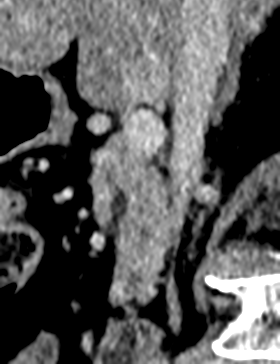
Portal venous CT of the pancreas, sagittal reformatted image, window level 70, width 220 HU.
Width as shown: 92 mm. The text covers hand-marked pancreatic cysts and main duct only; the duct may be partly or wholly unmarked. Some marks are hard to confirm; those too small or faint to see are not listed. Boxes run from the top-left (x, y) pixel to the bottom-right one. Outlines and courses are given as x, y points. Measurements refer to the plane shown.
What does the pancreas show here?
There is a pancreatic cyst, measuring about 15 by 6 mm on this plane. It comes within 1 mm of the main duct here. The main pancreatic duct meets this plane in two places, about 2 mm in caliber. Cyst at (107, 188) to (127, 232). Position of the first duct segment: (111, 183). Second duct segment at (144, 233).